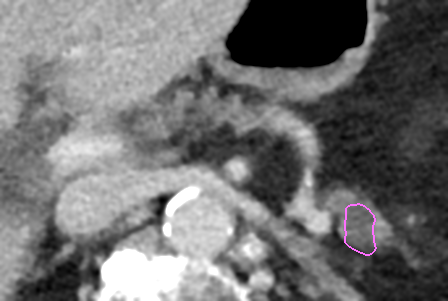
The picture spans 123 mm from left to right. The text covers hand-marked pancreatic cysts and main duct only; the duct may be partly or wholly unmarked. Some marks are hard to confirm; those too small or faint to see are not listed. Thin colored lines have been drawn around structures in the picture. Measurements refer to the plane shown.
Portal venous phase CT of the upper abdomen, axial image, 3 mm slab, field limited to the pancreas and its surroundings, window level 40, width 350 HU.
The structure outlined in pink is a cystic lesion of the pancreas. A cystic lesion is seen in the pancreas; it measures about 14 x 8 mm here. It measures about 15 HU.